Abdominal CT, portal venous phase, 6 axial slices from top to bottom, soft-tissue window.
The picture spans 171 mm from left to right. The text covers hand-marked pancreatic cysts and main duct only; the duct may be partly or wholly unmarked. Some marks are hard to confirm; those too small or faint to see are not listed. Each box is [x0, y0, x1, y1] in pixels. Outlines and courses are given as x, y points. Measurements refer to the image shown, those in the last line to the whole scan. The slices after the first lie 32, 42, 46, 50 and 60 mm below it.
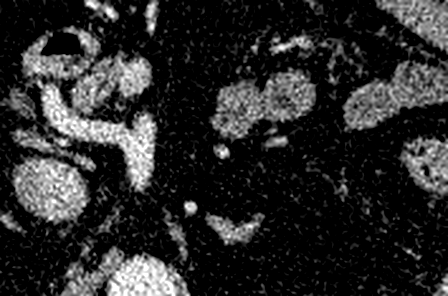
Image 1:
This slice does not pass through a cyst. The main pancreatic duct is cut across, about 3 mm in diameter. Main duct at (105, 82).
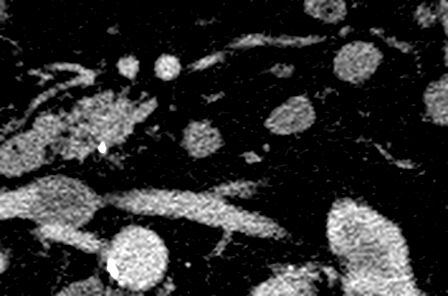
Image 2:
Pancreatic cystic lesion, about 9 x 7 mm in this plane. Cyst at [106, 150, 126, 169].
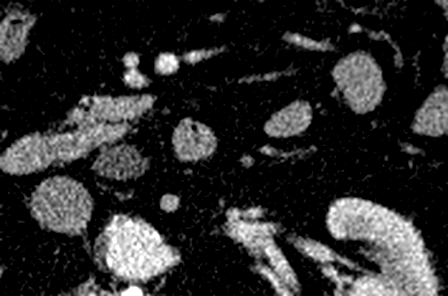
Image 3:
This slice shows a cystic lesion in the pancreas, about 23 x 15 mm. Cyst at [91, 141, 150, 182].
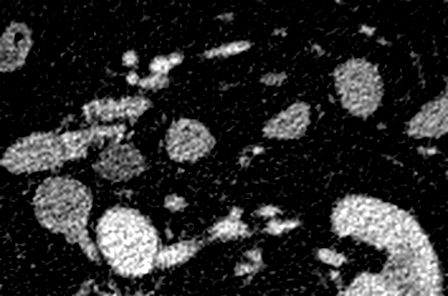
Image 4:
There is a pancreatic cystic lesion, measuring about 22 by 16 mm on this slice. Its attenuation is about 5 HU. Position of the cyst: [92, 142, 149, 182].
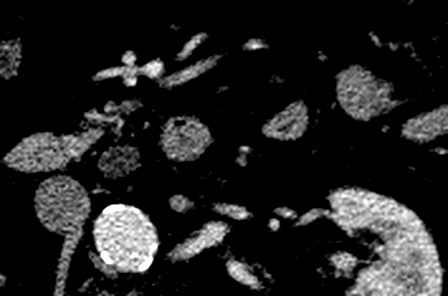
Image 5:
This slice shows a cystic lesion in the pancreas, about 18 by 14 mm. Cyst: [97, 143, 142, 180].
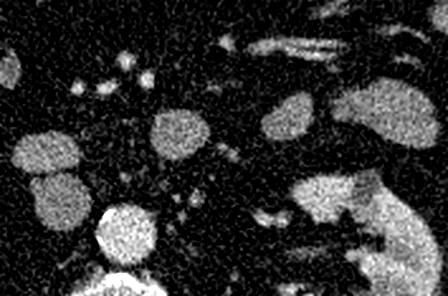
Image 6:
This slice shows a cystic lesion in the pancreas, about 7 x 5 mm. Cyst at [105, 152, 121, 166].
Summary: Pancreatic cystic lesion, up to 31 mm.